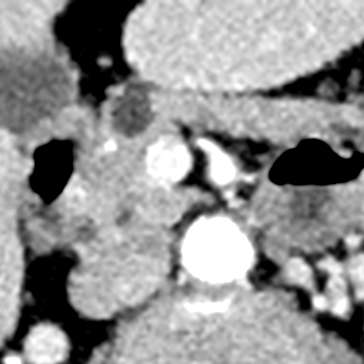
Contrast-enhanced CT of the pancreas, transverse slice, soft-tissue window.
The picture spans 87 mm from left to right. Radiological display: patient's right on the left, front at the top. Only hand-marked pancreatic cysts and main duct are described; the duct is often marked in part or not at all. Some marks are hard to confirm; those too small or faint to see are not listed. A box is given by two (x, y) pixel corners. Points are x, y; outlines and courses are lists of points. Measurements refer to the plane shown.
This slice shows a cystic lesion in the pancreas, about 14 by 10 mm. It measures about 15 HU. The main pancreatic duct is cut across, about 4 mm wide. Cyst: (111, 82)-(152, 136). Main duct at (125, 214).